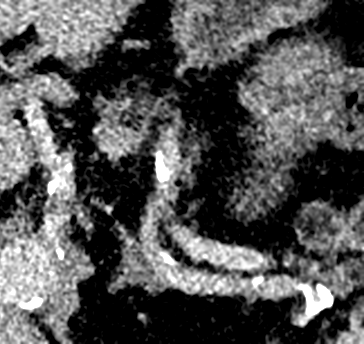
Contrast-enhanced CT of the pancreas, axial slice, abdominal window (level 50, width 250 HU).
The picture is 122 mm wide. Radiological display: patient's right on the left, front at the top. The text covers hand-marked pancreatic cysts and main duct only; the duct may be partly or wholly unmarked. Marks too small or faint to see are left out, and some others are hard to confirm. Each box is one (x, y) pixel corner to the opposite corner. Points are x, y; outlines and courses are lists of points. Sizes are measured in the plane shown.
FINDINGS: This slice shows a cyst in the pancreas, about 10 x 8 mm. The picture's edge cuts through it. It measures about 10 HU. Cyst at (343, 256) to (363, 284).
Summary: Pancreatic cyst.